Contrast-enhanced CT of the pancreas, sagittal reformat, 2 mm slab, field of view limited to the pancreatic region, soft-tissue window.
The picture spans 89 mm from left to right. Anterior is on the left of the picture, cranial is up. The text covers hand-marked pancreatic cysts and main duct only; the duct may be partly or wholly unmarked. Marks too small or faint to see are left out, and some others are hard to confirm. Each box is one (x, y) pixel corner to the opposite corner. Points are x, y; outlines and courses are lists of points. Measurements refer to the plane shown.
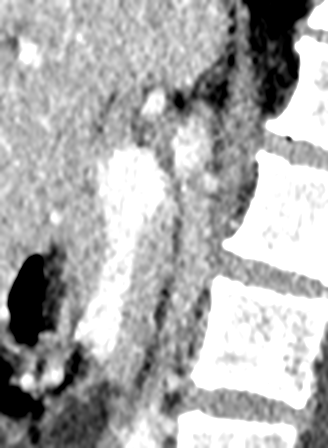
FINDINGS: No pancreatic cyst is seen on this plane. The main duct crosses this plane, about 3 mm in diameter. Position of the main duct: (88, 189).
Impression: Main pancreatic duct up to about 3 mm in this view.